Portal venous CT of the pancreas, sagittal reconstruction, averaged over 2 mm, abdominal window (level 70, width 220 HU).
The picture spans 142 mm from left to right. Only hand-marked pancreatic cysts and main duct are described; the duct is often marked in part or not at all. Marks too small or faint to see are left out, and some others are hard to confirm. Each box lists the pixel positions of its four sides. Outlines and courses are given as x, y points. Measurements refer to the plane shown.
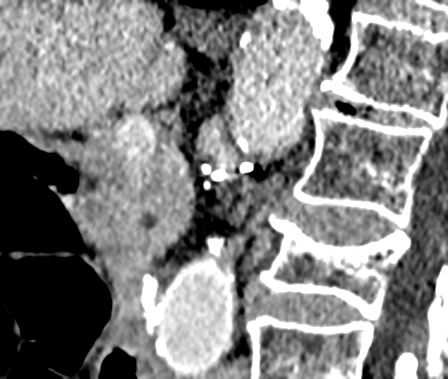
- Cysts: This plane does not pass through a cyst.
- Main duct: The main duct crosses this plane, about 4 mm in diameter.
- Position: Main duct at (148, 221).
- Impression: Main pancreatic duct up to about 4 mm in this view.